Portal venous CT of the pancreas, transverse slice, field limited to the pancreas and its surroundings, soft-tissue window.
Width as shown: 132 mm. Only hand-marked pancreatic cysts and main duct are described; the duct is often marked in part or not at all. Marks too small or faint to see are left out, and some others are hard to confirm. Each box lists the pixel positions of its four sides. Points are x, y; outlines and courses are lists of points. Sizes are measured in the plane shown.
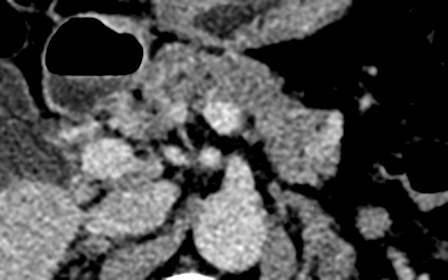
Description: This slice shows a cyst in the pancreas, about 4 mm. Cyst at (138, 104).
Summary: Pancreatic cyst.